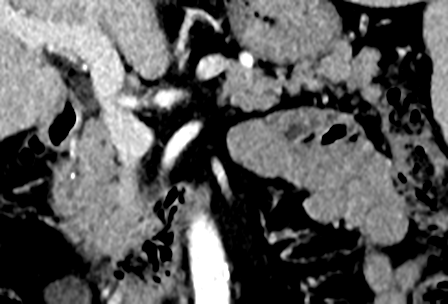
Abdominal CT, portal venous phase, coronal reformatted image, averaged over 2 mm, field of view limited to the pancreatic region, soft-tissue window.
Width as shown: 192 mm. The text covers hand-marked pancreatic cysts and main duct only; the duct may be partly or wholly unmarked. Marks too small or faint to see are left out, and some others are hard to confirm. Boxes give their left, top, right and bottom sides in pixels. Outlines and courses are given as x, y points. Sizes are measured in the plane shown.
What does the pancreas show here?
The main duct is cut in two separate segments on this plane, about 3 mm wide. First duct segment at (103, 142). Second duct segment: (247, 91).